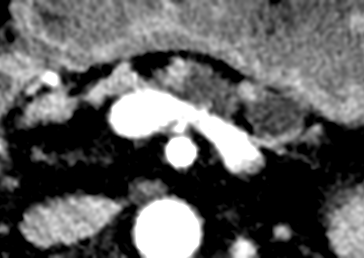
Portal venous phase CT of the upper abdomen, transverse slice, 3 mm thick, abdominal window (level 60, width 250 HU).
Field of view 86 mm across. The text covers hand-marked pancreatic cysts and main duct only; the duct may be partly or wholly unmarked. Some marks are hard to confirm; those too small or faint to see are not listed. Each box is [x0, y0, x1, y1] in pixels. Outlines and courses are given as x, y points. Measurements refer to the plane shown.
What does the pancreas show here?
A single pancreatic lesion appears as two separate cystic areas that join on other planes. From left to right on the picture: The first is about 12 by 8 mm. The second is about 13 x 10 mm. The attenuation of the first is about 20 HU. The second measures about 5 HU. The edge of the first part runs through 194,66 217,73 228,85 230,95 223,107 217,108 194,101 181,91 181,80. Outline of the second part: 269,93 278,94 289,100 300,115 298,126 283,135 260,134 248,118 247,111 250,105.